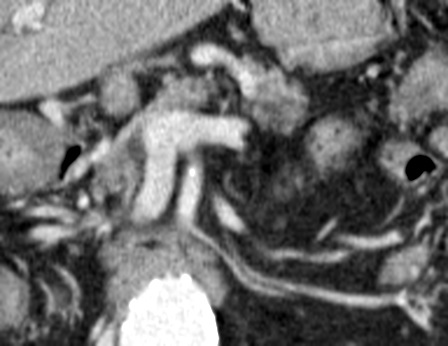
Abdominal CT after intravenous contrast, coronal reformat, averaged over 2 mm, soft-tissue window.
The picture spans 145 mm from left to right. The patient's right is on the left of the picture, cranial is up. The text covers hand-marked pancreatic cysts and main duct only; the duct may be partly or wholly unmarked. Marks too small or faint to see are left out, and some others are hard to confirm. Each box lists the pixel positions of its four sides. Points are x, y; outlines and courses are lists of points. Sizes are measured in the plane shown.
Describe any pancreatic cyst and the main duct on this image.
There is a pancreatic cyst, measuring about 10 x 7 mm on this plane. It measures about 5 HU. It lies less than 1 mm from the main pancreatic duct on this image. The main duct is cut in two separate segments on this plane, 2 to 5 mm in caliber. The edge of the cyst runs through (266, 102) (276, 102) (280, 104) (283, 107) (287, 120) (282, 123) (271, 122) (261, 110) (261, 106). Position of the first duct segment: (133, 147). Second duct segment at (285, 100).